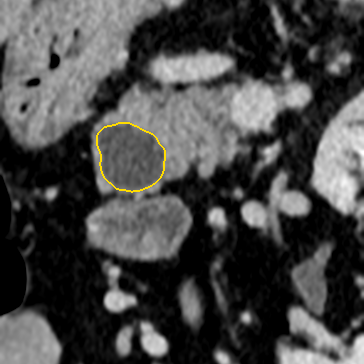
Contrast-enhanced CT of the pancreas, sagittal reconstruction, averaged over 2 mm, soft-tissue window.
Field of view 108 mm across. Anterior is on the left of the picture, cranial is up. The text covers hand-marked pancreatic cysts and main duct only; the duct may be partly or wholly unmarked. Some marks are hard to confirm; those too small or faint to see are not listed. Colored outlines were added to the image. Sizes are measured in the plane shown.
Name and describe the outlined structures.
The yellow outline marks a pancreatic cyst. There is a pancreatic cyst, measuring about 22 x 19 mm on this plane. Its attenuation is about 5 HU.